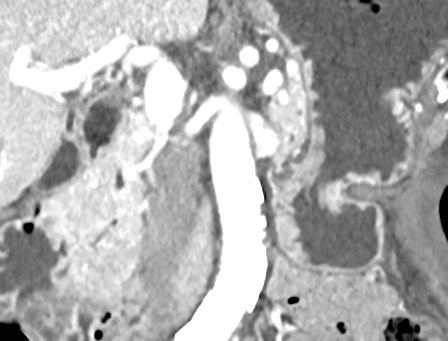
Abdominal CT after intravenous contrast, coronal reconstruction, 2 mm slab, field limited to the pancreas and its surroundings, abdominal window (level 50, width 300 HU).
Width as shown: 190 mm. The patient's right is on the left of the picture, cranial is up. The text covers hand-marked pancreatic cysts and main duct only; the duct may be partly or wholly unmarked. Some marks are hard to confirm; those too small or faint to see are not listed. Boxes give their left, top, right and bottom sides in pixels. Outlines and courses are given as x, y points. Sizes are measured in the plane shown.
Findings: The main pancreatic duct is cut across, about 3 mm wide. Main duct at (119, 182).
Impression: Main duct up to about 3 mm wide where seen.